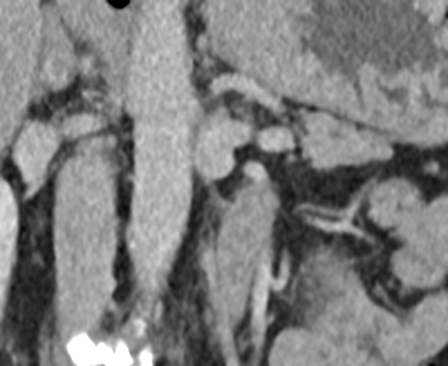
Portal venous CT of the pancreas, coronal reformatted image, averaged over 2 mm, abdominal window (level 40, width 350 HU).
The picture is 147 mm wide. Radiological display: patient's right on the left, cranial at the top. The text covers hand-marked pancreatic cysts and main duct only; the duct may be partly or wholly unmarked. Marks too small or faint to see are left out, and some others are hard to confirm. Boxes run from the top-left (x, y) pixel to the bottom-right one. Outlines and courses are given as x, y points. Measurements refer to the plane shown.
No pancreatic cyst is seen on this plane. The main pancreatic duct is cut across, about 3 mm in diameter. Position of the main duct: (336, 133).